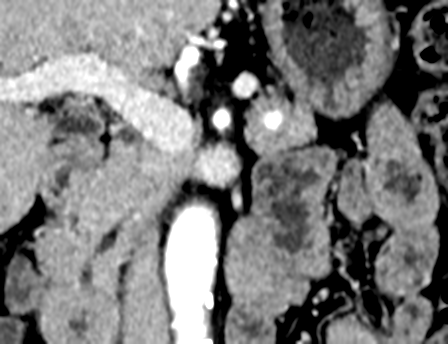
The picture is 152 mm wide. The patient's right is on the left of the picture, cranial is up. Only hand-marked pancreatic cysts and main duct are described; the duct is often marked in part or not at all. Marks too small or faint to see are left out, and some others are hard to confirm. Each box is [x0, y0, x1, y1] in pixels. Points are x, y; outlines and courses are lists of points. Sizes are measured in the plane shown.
Portal venous CT of the pancreas, coronal reformatted image, 2 mm slab, soft-tissue window.
Description: This plane does not pass through a cyst. The main duct is cut in two separate segments on this plane, about 4 mm wide. Position of the first duct segment: (86, 277). Course of the second duct segment: 100,249 119,224.
IMPRESSION: Main pancreatic duct up to about 4 mm in this view.